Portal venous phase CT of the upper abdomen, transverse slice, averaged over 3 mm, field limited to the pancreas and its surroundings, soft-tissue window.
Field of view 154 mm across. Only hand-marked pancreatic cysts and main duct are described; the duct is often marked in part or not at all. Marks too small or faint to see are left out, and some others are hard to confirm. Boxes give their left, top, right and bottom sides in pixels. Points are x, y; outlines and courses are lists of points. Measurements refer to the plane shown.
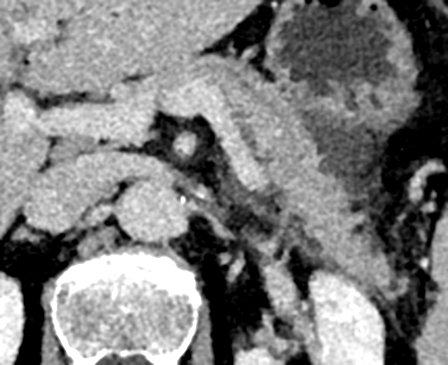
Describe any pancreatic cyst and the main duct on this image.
The main duct can be followed for about 14 mm on this slice, about 2 mm in diameter. Course of the main duct: (244, 84) (269, 105).